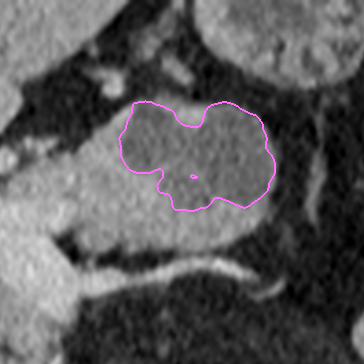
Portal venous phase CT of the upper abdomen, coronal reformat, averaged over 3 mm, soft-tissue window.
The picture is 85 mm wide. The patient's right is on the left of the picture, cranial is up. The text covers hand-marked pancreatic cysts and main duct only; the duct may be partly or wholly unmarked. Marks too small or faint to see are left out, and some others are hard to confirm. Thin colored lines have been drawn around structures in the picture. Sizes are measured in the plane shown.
On this image: The structure outlined in pink is a cystic lesion of the pancreas. There is a pancreatic cystic lesion, measuring about 37 by 28 mm on this plane. Its attenuation is about 10 HU.
IMPRESSION: Cystic lesion in the pancreas.